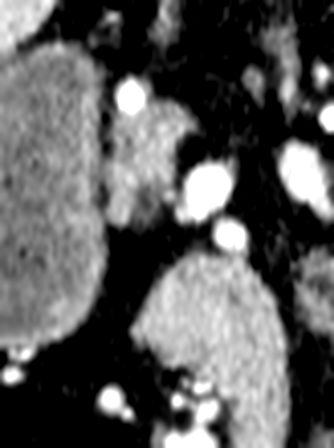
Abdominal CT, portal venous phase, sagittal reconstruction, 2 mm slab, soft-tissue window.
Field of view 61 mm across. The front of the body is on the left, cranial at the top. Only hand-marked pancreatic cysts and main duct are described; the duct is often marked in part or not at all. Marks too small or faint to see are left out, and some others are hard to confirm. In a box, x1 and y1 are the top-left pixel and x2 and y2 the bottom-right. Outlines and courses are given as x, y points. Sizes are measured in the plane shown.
FINDINGS: Pancreatic cyst, about 9 by 5 mm in this plane. Outline of the cyst: 153,183 161,188 162,210 150,224 140,226 133,221 137,206 136,193 140,187.
IMPRESSION: Pancreatic cyst.